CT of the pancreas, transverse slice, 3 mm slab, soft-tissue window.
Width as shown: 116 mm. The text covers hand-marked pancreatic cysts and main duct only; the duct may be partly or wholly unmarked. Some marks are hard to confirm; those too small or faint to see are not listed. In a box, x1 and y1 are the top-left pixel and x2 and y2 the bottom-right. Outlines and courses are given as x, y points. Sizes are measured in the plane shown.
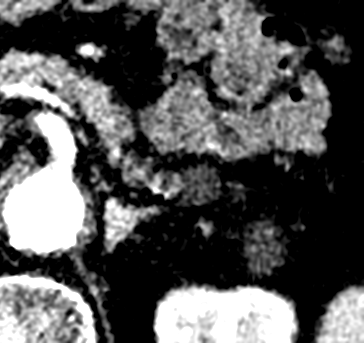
{"cysts": "Two pancreatic cysts are seen on this slice. From left to right on the picture: The first measures about 1.5 x 1.4 cm. The second measures about 1.1 x 1.0 cm.", "measurements": "The attenuation of the first is about 5 HU.", "position": "First cyst at x1=181 y1=163 x2=221 y2=205. Position of the second cyst: x1=251 y1=233 x2=281 y2=267.", "impression": "Two cystic lesions of the pancreas on this image."}